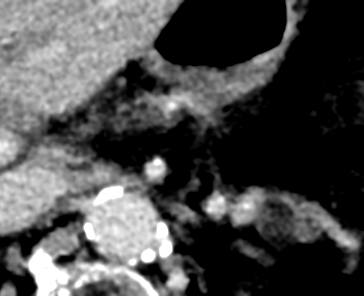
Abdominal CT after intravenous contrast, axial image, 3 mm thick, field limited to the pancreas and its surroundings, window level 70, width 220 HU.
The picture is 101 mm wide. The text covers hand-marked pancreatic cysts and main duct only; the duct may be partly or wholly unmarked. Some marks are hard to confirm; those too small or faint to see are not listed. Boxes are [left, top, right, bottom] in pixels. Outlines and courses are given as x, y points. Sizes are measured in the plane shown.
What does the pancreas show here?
Pancreatic cystic lesion, about 15 by 11 mm in this plane. Its attenuation is about 0 HU. The edge of the cyst runs through 269,198 277,198 287,204 295,218 293,227 295,241 280,251 272,248 260,236 257,226 260,205.